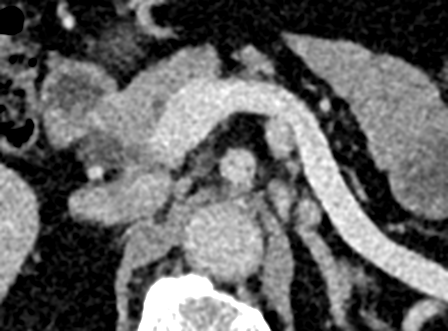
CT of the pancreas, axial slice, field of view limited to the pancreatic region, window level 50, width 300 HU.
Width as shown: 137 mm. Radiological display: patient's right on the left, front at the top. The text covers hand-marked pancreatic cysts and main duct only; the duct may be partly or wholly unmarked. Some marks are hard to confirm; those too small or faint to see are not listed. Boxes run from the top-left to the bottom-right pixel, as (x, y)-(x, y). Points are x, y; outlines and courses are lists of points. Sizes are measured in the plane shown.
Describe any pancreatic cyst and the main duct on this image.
This slice does not pass through a cyst. The main duct crosses this plane, about 3 mm in caliber. Main duct at (158, 103).